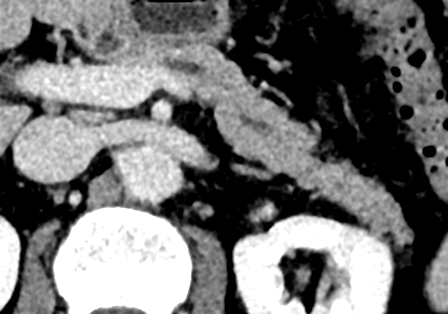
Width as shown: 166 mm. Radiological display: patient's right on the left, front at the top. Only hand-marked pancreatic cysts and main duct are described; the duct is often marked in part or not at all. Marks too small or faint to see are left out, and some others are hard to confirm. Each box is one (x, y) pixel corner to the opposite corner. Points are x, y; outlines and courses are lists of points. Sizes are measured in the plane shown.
CT of the pancreas, axial slice, 3 mm thick, abdominal window (level 60, width 250 HU).
Findings: The main pancreatic duct meets this plane in two places, 3 to 5 mm in diameter. The first duct segment runs through 165,60 185,67 199,70. Course of the second duct segment: 244,118 264,126.
Summary: Main duct up to about 5 mm wide where seen.